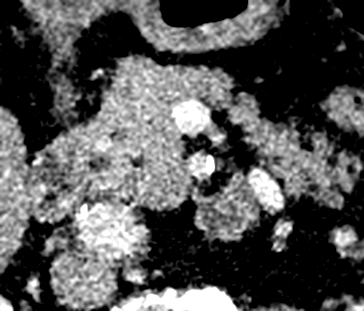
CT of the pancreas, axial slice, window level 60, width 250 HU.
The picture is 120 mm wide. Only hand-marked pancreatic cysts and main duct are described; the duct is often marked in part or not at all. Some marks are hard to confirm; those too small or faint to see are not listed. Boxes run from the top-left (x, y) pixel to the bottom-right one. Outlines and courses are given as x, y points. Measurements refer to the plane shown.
Findings: There is a pancreatic cystic lesion, measuring about 5 mm on this slice. It lies about 7 mm from the main duct. The main duct crosses this plane, about 4 mm in diameter. Position of the cyst: (110, 132) to (125, 140). Main duct at (137, 162).
IMPRESSION: Pancreatic cystic lesion, up to 5 mm. Main duct up to about 4 mm wide where seen.